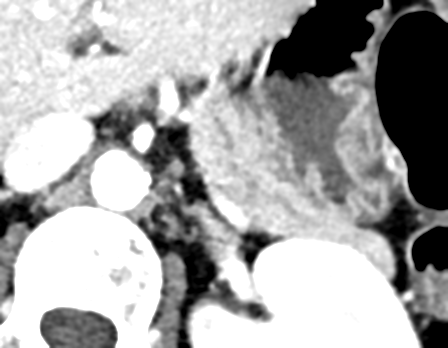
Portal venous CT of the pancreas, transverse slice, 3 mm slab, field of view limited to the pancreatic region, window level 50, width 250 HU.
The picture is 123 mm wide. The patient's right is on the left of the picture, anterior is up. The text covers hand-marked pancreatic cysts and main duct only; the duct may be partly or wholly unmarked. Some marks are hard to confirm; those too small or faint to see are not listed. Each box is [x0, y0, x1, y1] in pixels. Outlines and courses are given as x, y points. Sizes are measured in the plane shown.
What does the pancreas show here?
The main duct is cut in three separate segments on this slice, about 3 mm in diameter. The first duct segment runs through 217,120 229,146. Position of the second duct segment: (234, 166). The third duct segment runs through 277,199 291,210.